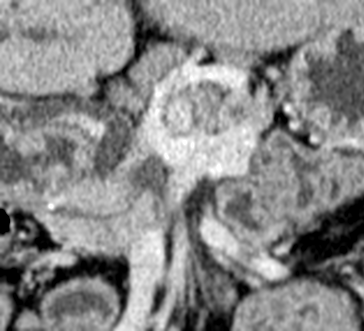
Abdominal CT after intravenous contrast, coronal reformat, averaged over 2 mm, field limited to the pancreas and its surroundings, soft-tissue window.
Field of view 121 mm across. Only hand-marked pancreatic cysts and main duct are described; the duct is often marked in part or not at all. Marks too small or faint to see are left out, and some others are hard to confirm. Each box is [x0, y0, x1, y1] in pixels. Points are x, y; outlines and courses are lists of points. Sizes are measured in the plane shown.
- Cysts: There is a pancreatic cyst, measuring about 15 by 13 mm on this plane.
- Main duct: The main duct crosses this plane, about 2 mm wide.
- Position: Cyst at [130, 156, 165, 194]. Main duct: (235, 110).
- Impression: Pancreatic cyst. Main duct up to about 2 mm wide where seen.